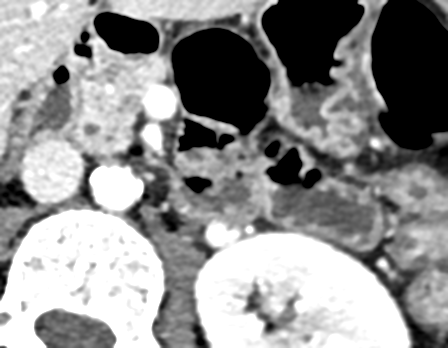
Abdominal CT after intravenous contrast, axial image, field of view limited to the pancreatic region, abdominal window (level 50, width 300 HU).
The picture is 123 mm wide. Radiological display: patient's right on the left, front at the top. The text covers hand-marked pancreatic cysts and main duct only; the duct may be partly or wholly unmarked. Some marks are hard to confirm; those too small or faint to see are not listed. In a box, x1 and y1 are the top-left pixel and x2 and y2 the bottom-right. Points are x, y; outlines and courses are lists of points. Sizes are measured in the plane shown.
The main pancreatic duct is cut across, about 2 mm wide. Position of the main duct: (129, 98).